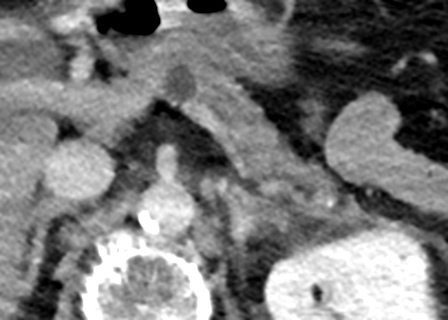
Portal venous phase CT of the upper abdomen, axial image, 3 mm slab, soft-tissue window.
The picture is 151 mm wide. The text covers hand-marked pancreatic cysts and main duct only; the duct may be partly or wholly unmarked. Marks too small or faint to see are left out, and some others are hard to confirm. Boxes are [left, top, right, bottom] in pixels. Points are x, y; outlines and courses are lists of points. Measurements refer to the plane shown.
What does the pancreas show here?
There is a pancreatic cyst, measuring about 1.4 x 1.1 cm on this slice. It measures about -15 HU. The main duct is cut in two separate segments on this slice, about 4 mm in diameter. Position of the cyst: [164, 63, 196, 102]. Course of the first duct segment: 204,79 230,98. Second duct segment at (246, 120).